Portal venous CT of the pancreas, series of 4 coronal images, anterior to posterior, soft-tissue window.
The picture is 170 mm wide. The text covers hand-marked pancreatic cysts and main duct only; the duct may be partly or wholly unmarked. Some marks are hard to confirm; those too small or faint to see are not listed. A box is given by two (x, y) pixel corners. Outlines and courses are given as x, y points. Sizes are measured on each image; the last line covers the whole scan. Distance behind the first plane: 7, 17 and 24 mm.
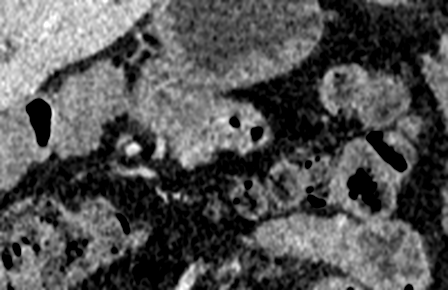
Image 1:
A cyst is seen in the pancreas; it measures about 13 x 9 mm here. The edge of the cyst runs through (87, 109) (91, 109) (92, 117) (96, 123) (83, 130) (80, 133) (82, 135) (82, 140) (77, 140) (72, 135) (73, 128) (67, 122) (67, 119) (72, 119) (79, 111).
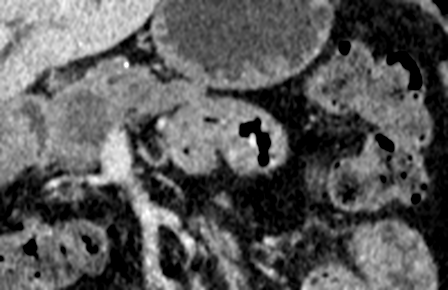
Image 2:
This plane shows a cyst in the pancreas, about 23 x 20 mm. Its attenuation is about 35 HU. Cyst: (63, 89)-(110, 142).
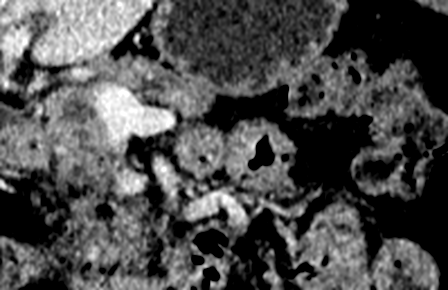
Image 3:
Pancreatic cyst, about 14 by 12 mm in this plane. The main pancreatic duct is cut across, about 4 mm in caliber. Cyst: (60, 92)-(95, 123). Main duct at (82, 135).
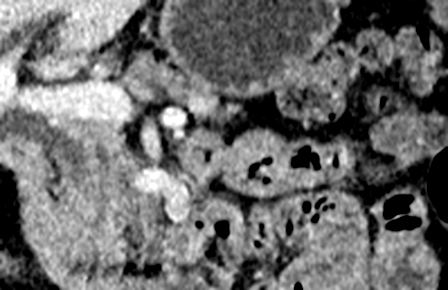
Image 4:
This plane does not pass through a cyst. The main duct is cut in two separate segments on this plane, about 4 mm in caliber. Position of the first duct segment: (100, 152). Second duct segment at (100, 217).
Conclusion: One cyst in the pancreas, 27 mm.